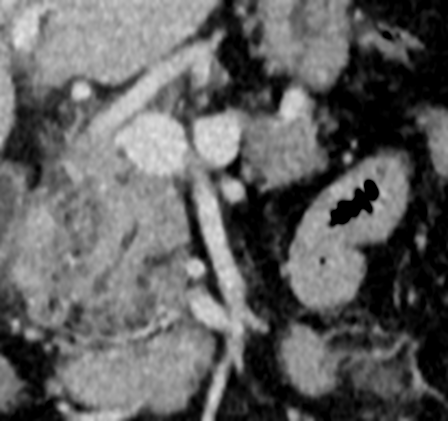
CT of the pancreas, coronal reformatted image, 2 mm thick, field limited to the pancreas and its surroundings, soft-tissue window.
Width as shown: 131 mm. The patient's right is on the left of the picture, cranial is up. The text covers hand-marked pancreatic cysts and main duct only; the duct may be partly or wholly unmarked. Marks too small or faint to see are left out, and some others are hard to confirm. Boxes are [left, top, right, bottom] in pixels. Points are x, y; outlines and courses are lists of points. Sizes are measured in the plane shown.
Findings: A cystic lesion is seen in the pancreas; it measures about 4 mm here. A 9 mm stretch of the main pancreatic duct lies in the plane, about 3 mm wide. Position of the cyst: (124, 178). The main duct runs through 124,246 133,230.
Summary: Pancreatic cystic lesion. Main duct up to about 3 mm wide where seen.